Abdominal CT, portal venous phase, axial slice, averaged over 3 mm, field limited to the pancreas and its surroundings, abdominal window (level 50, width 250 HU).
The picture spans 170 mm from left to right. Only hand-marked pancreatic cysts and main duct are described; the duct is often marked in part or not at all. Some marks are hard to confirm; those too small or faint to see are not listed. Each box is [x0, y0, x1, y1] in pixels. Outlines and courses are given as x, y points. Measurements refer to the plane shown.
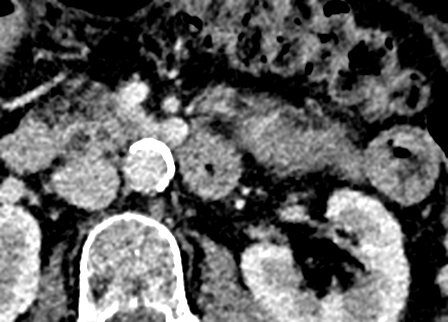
This slice does not pass through a cyst. The main pancreatic duct is cut across, about 5 mm in diameter. Main duct at (102, 134).